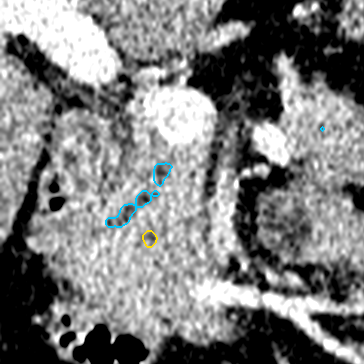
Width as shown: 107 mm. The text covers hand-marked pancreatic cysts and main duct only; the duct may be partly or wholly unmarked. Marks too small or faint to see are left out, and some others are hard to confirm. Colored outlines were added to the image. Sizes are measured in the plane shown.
Contrast-enhanced CT of the pancreas, coronal reconstruction, field of view limited to the pancreatic region, window level 50, width 250 HU.
On this image: The yellow outline marks a pancreatic cyst. The structure outlined in blue is the main pancreatic duct. There is a pancreatic cyst, measuring about 4 mm on this plane. It lies about 6 mm from the main duct. The main duct is cut in three separate segments on this plane, about 4 mm in diameter.
Summary: Pancreatic cyst. Main pancreatic duct up to about 4 mm in this view.